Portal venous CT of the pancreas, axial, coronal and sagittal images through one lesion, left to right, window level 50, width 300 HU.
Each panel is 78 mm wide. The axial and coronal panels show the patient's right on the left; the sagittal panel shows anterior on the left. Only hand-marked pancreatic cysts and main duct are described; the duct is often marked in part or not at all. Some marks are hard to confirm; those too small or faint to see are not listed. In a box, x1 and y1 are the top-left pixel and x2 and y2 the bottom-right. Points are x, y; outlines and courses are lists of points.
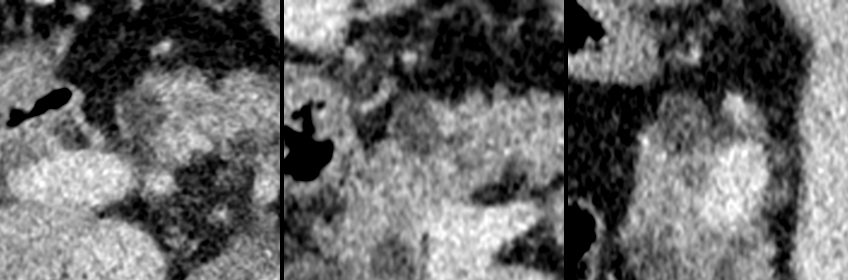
All three panels show a cystic lesion in the pancreas. Here it spans about 13 mm from side to side, 14 mm from front to back and 18 mm from top to bottom. The panels also cut five other cystic lesions. The attenuation of the central lesion is about 5 HU. Position of the cyst on the axial panel: x1=123 y1=92 x2=166 y2=136. Cyst on the coronal panel: x1=394 y1=94 x2=439 y2=159. Position of the cyst on the sagittal panel: x1=659 y1=95 x2=708 y2=159.